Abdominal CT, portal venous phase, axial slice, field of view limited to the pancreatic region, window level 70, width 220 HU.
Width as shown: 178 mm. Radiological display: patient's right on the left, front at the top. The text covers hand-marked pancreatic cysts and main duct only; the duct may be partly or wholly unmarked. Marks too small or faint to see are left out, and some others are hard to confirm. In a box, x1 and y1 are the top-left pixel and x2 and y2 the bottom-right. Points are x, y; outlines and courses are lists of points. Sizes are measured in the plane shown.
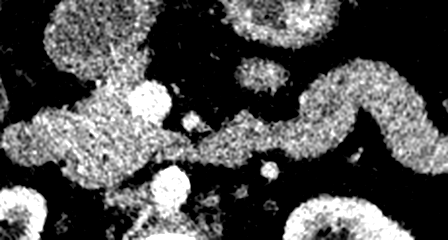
This slice does not pass through a cyst. The main duct is cut in two separate segments on this slice, about 3 mm wide. Course of the first duct segment: 104,131 112,141. Position of the second duct segment: (104, 158).